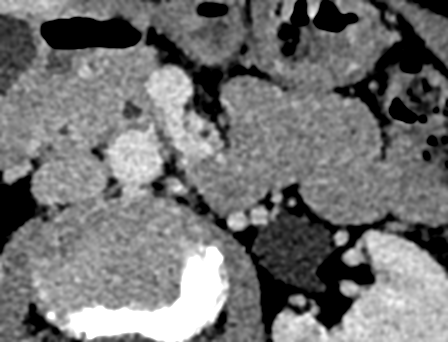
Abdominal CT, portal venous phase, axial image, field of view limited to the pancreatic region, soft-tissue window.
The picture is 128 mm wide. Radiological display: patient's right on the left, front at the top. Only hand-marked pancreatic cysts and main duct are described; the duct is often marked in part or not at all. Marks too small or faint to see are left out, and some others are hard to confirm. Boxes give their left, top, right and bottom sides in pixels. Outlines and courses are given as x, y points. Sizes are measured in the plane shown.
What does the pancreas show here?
There is a pancreatic cyst, measuring about 6 x 5 mm on this slice. Cyst: left=123, top=102, right=141, bottom=117.